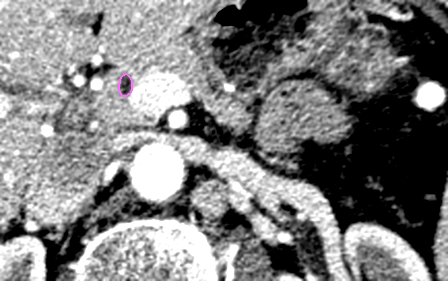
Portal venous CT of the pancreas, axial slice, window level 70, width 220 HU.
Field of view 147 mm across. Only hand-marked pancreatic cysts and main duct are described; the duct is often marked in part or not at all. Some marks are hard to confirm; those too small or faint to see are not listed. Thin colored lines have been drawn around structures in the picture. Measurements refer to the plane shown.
The structure outlined in pink is the main pancreatic duct. No pancreatic cyst is seen on this slice. The main duct crosses this plane, about 4 mm wide.